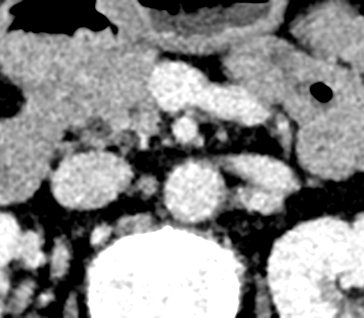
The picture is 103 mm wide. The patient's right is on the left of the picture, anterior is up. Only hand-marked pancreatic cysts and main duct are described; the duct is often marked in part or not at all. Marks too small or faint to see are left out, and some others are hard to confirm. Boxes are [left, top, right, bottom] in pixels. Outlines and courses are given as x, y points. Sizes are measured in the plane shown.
CT of the pancreas, axial image, 3 mm thick, field of view limited to the pancreatic region, abdominal window (level 50, width 250 HU).
This slice shows a cyst in the pancreas, about 6 mm. It lies about 5 mm from the main duct. The main pancreatic duct is cut across, about 2 mm in caliber. Position of the cyst: [118, 131, 137, 151]. Position of the main duct: (133, 110).